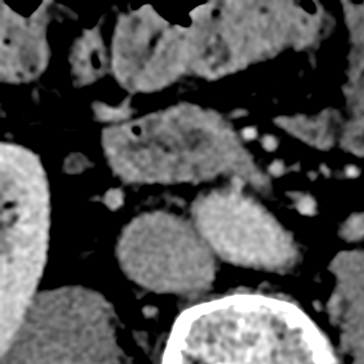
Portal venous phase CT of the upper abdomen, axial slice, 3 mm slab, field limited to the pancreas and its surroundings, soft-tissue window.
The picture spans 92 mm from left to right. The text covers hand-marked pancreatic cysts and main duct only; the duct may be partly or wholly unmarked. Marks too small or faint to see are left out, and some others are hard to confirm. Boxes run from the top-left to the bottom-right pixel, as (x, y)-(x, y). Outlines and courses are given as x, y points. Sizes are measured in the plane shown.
Findings: A cyst is seen in the pancreas; it measures about 6 mm here. Position of the cyst: (182, 129)-(203, 149).
Impression: Cyst in the pancreas.